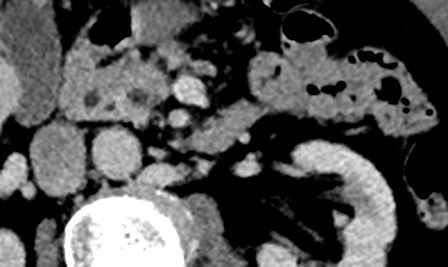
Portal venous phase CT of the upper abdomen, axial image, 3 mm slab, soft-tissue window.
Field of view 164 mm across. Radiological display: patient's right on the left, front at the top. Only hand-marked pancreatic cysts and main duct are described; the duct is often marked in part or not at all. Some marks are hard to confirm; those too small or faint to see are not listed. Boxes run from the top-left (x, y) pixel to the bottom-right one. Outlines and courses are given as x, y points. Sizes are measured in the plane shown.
On this image: The main pancreatic duct is cut across, about 3 mm in diameter. Main duct: (110, 107).
Summary: Main duct up to about 3 mm wide where seen.